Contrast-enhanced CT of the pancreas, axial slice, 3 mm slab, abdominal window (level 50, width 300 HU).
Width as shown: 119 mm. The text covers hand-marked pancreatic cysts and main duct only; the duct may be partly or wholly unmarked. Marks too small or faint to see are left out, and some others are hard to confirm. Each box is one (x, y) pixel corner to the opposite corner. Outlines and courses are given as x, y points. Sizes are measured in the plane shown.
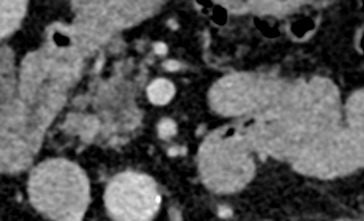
Pancreatic cystic lesion, about 16 x 10 mm in this plane. Position of the cyst: (97, 82) to (139, 121).